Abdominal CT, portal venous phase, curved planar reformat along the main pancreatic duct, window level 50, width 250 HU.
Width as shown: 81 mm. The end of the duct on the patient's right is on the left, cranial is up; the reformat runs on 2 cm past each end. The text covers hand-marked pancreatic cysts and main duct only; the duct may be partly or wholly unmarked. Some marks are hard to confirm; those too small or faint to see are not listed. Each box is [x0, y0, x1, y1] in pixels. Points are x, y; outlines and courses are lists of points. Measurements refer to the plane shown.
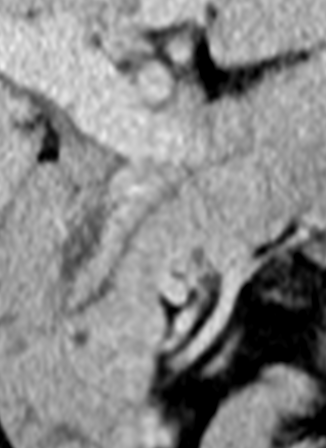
There is a pancreatic cystic lesion, measuring about 4 mm on this reformat. On the reformat it is in the left third, caudal to the duct. It lies about 4 mm from the main duct. The main pancreatic duct can be followed for about 50 mm in one stretch, and one shorter segment is also cut; it is about 3 mm wide. Position of the cyst: (79, 337). The first duct segment runs through 80,309 106,284 121,253 145,215 171,191 197,168. The second duct segment runs through 212,160 250,136.